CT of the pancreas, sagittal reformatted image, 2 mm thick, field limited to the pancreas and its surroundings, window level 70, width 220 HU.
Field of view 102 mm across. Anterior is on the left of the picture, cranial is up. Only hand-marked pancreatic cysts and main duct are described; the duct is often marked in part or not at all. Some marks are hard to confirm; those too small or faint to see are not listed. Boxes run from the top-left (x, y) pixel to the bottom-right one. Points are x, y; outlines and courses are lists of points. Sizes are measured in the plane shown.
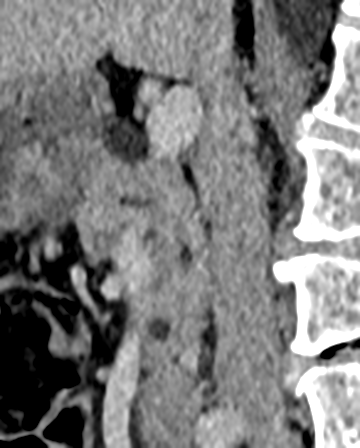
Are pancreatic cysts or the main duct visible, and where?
This plane shows two cystic lesions in the pancreas. From left to right on the picture: The first measures about 15 by 12 mm. The second is about 8 by 6 mm. The first measures about 5 HU, against about 75 HU in the tissue around it. The distance from the first to the main pancreatic duct is about 9 mm. The main duct is cut in two separate segments on this plane, about 4 mm in caliber. The edge of the first cyst runs through 118,116 125,117 134,126 142,128 145,132 148,141 147,153 145,158 135,165 129,165 115,155 104,139 106,128. Second cyst at (149, 316) to (169, 341). The first duct segment runs through 122,199 149,203. Second duct segment: (186, 257).